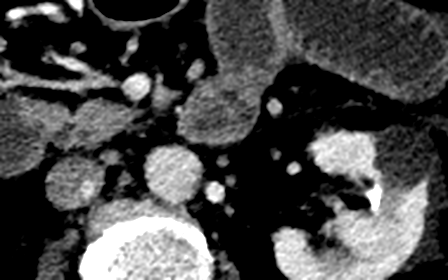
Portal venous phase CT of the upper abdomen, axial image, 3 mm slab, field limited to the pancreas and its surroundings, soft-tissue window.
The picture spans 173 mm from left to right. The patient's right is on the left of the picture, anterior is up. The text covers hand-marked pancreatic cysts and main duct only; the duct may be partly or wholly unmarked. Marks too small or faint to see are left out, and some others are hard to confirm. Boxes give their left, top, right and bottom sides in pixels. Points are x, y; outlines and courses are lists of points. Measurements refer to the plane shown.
- Cysts: No pancreatic cyst is seen on this slice.
- Main duct: The main duct crosses this plane, about 4 mm wide.
- Position: Position of the main duct: (85, 133).
- Impression: Main duct up to about 4 mm wide where seen.